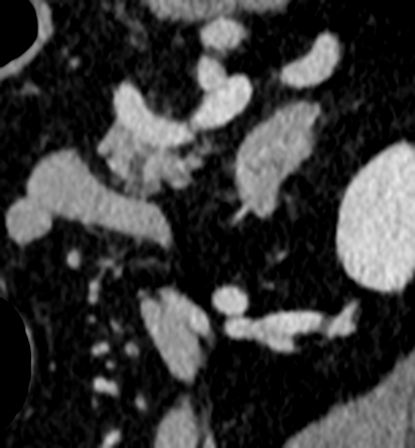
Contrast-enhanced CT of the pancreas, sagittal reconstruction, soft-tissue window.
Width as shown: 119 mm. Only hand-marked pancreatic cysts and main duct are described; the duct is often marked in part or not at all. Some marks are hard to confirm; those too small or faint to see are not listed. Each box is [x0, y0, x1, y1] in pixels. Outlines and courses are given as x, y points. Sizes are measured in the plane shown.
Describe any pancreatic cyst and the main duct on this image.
A cystic lesion is seen in the pancreas; it measures about 10 x 5 mm here. The edge of the cyst runs through 134,155 145,158 143,184 140,189 135,187 128,174 128,163.